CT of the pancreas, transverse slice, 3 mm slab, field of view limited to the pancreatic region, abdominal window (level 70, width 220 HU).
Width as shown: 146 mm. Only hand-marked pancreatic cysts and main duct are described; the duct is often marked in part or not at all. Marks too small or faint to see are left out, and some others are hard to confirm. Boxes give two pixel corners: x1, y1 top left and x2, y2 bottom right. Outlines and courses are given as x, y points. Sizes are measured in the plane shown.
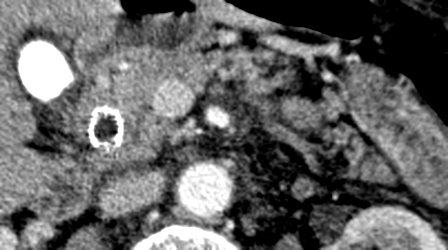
The main pancreatic duct is cut across, about 3 mm in caliber. Position of the main duct: (136, 134).